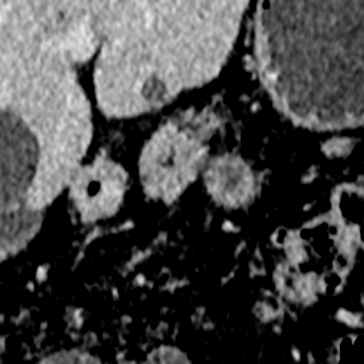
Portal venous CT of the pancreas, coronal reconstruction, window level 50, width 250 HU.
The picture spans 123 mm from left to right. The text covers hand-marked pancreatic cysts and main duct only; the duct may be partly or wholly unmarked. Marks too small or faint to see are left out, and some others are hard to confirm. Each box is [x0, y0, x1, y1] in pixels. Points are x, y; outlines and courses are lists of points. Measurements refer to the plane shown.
This plane shows a cystic lesion in the pancreas, about 7 x 4 mm. Position of the cyst: [163, 151, 174, 170].